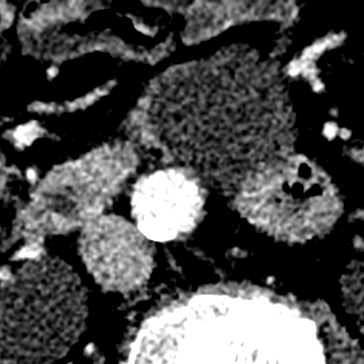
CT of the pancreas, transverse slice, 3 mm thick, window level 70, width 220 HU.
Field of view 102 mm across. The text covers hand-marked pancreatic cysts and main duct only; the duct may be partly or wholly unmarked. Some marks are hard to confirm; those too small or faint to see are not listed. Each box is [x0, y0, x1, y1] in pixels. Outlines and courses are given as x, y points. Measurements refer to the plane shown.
This slice shows a cystic lesion in the pancreas, about 43 by 42 mm. It measures about 10 HU. Cyst: [147, 42, 295, 193].